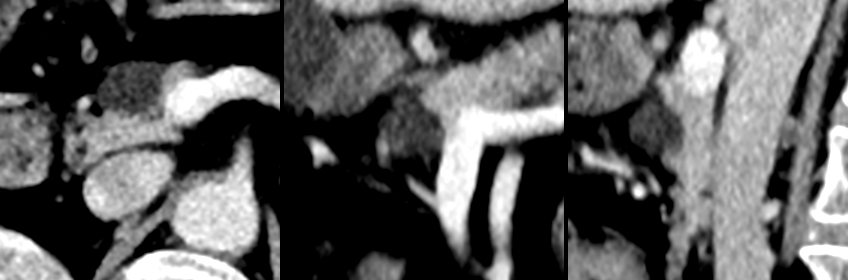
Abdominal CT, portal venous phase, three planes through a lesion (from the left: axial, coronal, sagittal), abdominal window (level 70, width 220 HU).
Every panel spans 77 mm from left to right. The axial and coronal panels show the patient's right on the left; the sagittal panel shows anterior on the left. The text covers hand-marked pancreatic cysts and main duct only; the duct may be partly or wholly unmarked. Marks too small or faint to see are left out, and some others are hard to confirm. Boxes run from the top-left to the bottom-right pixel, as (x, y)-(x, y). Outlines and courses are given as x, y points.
Findings: All three panels show a cyst in the pancreas. Dimensions on these planes: 19 (transverse) x 15 (AP) x 17 (craniocaudal) mm. Volume: about 2.2 mL. It measures about 10 HU. Outline of the cyst on the axial panel: (131, 60) (157, 63) (161, 67) (158, 103) (145, 114) (123, 114) (118, 111) (102, 108) (96, 103) (93, 97) (103, 78) (105, 67). The edge of the cyst on the coronal panel runs through (410, 94) (414, 94) (439, 119) (441, 125) (440, 148) (432, 156) (420, 154) (408, 155) (398, 143) (388, 142) (377, 128) (377, 123) (381, 116) (391, 107) (401, 104). The edge of the cyst on the sagittal panel runs through (653, 95) (660, 97) (666, 106) (676, 113) (683, 127) (681, 148) (678, 150) (667, 149) (657, 156) (651, 156) (636, 147) (628, 136) (628, 120) (630, 115) (644, 100).
Conclusion: 19 mm cyst in the pancreas.